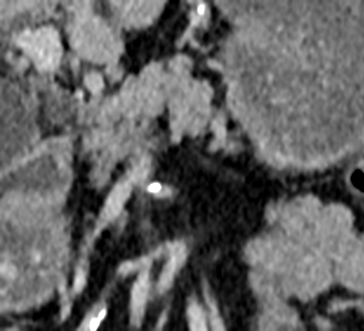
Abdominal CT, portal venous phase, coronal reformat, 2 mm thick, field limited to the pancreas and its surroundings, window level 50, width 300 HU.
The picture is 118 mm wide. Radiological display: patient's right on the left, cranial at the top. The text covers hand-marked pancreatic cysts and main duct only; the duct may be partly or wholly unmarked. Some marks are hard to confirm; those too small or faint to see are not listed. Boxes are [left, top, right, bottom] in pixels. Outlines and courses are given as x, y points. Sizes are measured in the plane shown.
Description: The main pancreatic duct meets this plane in two places, about 3 mm in diameter. First duct segment: (122, 117). Course of the second duct segment: 164,88 181,94.
Impression: Main duct up to about 3 mm wide where seen.